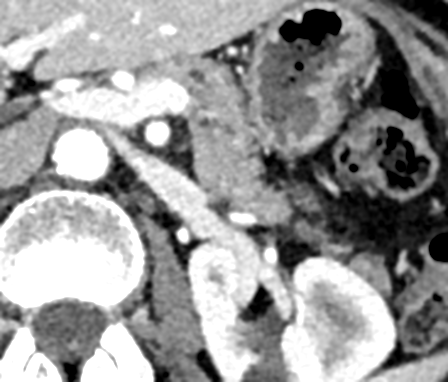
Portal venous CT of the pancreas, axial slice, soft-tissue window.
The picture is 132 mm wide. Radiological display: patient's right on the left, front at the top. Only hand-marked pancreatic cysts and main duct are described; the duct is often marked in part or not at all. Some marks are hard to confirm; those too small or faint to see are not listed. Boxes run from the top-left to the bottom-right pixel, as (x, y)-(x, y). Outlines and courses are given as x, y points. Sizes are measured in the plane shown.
Findings: The main pancreatic duct is cut across, about 3 mm in caliber. Main duct: (198, 76).
IMPRESSION: Main pancreatic duct up to about 3 mm in this view.